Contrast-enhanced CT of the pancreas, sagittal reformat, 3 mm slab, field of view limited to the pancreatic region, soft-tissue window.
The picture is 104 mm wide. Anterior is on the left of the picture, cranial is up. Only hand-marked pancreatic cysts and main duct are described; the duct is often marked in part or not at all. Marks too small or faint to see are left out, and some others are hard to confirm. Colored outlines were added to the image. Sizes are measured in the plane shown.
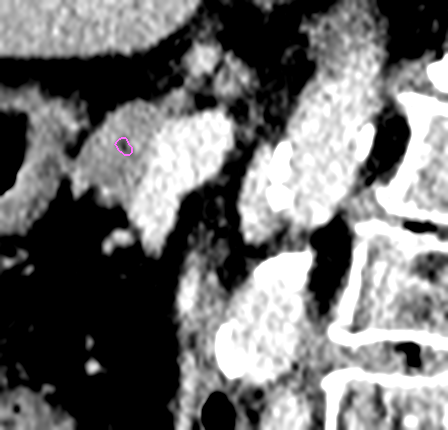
The structure outlined in pink is the main pancreatic duct. No pancreatic cyst is seen on this plane. The main pancreatic duct is cut across, about 2 mm in diameter.